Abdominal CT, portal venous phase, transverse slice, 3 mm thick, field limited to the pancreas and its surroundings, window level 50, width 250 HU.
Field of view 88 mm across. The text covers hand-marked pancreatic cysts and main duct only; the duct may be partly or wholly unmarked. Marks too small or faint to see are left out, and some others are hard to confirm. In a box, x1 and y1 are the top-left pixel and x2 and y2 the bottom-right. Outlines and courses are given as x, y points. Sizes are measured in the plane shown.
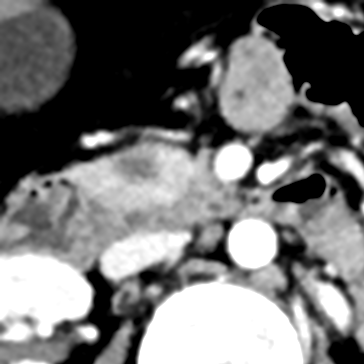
FINDINGS: Pancreatic cystic lesion, about 9 by 6 mm in this plane. Cyst at x1=121 y1=155 x2=156 y2=177.
IMPRESSION: Cystic lesion in the pancreas.